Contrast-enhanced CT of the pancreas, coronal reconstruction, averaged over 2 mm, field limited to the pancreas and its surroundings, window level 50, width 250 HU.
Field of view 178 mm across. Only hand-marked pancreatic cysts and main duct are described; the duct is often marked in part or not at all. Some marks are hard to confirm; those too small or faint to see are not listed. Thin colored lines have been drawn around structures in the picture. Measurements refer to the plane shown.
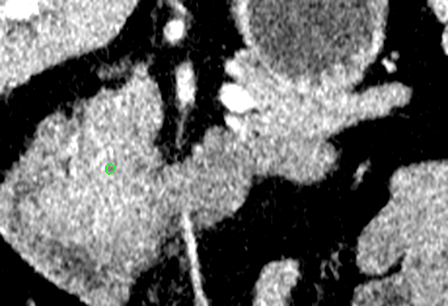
- Outlines: The green outline marks the main pancreatic duct.
- Cysts: No pancreatic cyst is seen on this plane.
- Main duct: The main duct crosses this plane, about 3 mm wide.
- Impression: Main pancreatic duct up to about 3 mm in this view.